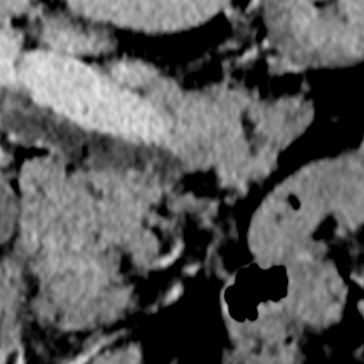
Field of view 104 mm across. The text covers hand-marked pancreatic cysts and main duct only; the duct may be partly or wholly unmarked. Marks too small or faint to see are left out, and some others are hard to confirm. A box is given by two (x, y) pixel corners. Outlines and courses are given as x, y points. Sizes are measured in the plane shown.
Contrast-enhanced CT of the pancreas, coronal reformatted image, averaged over 2 mm, field of view limited to the pancreatic region, window level 70, width 220 HU.
Pancreatic cyst, about 31 by 10 mm in this plane. It measures about 20 HU, against about 75 HU in the tissue around it. Cyst: (71, 132)-(176, 173).